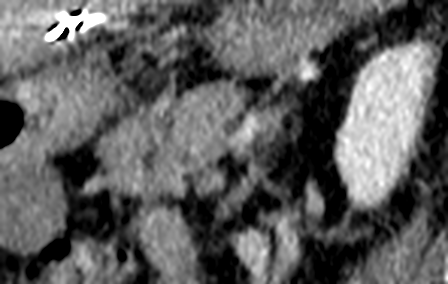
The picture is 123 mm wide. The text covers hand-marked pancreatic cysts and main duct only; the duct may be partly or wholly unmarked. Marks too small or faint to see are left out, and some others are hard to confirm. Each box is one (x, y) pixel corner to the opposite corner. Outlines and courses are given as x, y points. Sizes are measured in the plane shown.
CT of the pancreas, sagittal reformat, averaged over 2 mm, field limited to the pancreas and its surroundings, window level 60, width 250 HU.
Pancreatic cystic lesion, about 5 mm in this plane. Cyst at (143, 153) to (151, 170).